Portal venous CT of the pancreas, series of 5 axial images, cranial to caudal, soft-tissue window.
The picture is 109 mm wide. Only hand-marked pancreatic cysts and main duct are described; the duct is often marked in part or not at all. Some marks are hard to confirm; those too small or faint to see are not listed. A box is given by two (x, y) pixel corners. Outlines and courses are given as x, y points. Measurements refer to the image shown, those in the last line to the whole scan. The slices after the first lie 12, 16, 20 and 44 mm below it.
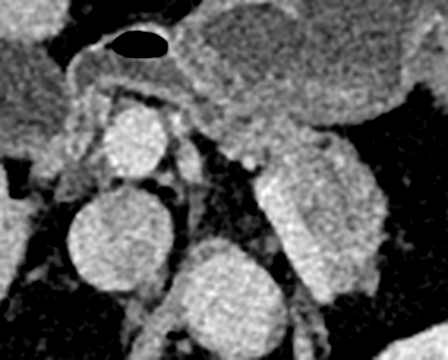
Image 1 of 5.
There is a pancreatic cystic lesion, measuring about 4 mm on this slice. Cyst: (324, 143).
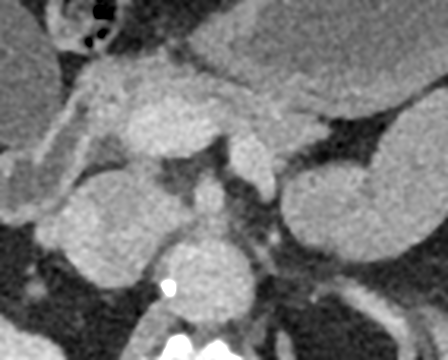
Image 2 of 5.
No pancreatic cyst is seen on this slice. The main duct can be followed for about 8 mm on this slice, about 2 mm in diameter. The main duct runs through (210, 93) (229, 101).
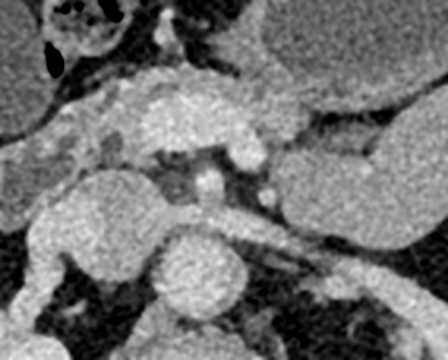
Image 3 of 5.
No pancreatic cyst is seen on this slice. A 9 mm stretch of the main pancreatic duct lies in the plane, about 3 mm in diameter. The main duct runs through (151, 92) (173, 86).
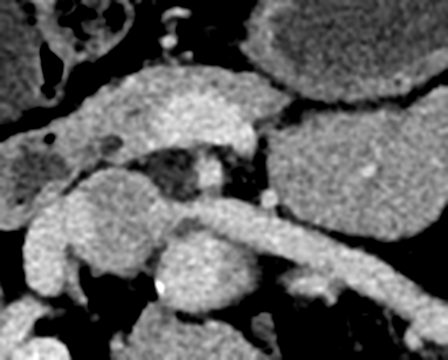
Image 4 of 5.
This slice does not pass through a cyst. The main duct crosses this plane, about 2 mm in caliber. Main duct at (135, 111).
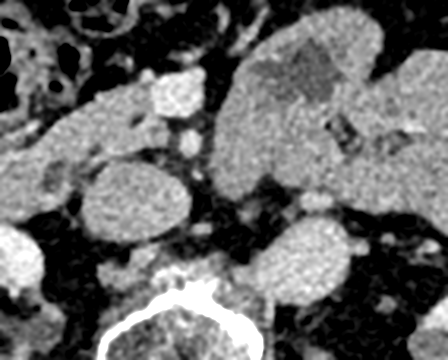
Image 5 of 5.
Pancreatic cystic lesion, about 4 mm in this plane. The main pancreatic duct is cut across, about 3 mm in caliber. Cyst: (137, 119). Main duct at (92, 152).
Conclusion: Two pancreatic cysts; the largest measures up to 5 mm. Main pancreatic duct up to about 3 mm.